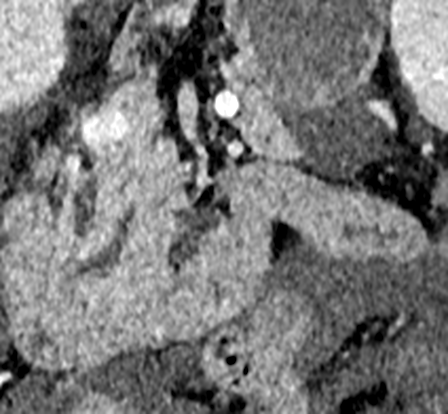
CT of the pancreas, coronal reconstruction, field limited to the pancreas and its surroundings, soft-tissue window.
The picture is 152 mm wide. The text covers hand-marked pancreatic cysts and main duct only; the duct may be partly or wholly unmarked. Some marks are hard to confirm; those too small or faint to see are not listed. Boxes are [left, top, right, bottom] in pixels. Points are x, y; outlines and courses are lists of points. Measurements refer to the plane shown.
The main duct is cut in two separate segments on this plane, about 3 mm in diameter. First duct segment: (112, 255). Position of the second duct segment: (269, 139).